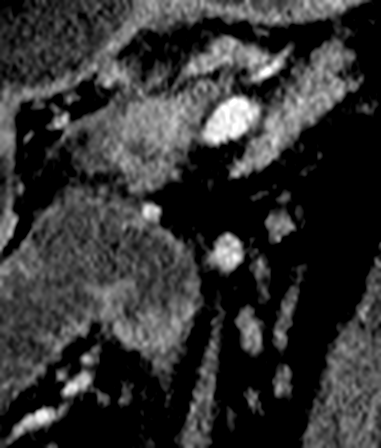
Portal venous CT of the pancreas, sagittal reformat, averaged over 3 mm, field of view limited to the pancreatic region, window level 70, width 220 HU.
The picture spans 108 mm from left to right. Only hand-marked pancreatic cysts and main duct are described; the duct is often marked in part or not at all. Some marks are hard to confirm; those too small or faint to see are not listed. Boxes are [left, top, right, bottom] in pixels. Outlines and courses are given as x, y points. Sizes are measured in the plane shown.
On this image: No pancreatic cyst is seen on this plane. The main duct crosses this plane, about 4 mm in caliber. Main duct: (133, 148).
IMPRESSION: Main pancreatic duct up to about 4 mm in this view.